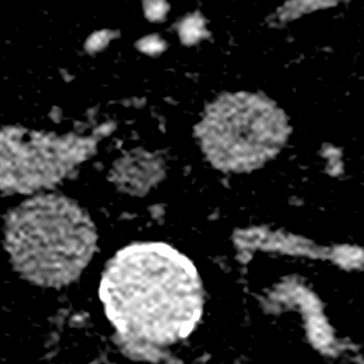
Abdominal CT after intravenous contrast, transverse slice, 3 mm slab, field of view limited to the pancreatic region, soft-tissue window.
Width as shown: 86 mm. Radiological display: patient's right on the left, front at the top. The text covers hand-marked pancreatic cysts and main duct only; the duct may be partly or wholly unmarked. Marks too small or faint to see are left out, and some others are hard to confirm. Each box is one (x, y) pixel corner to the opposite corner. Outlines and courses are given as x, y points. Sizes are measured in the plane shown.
On this image: This slice shows a cyst in the pancreas, about 15 by 12 mm. It measures about 10 HU. Cyst at (107, 145) to (167, 197).
Impression: Pancreatic cyst.